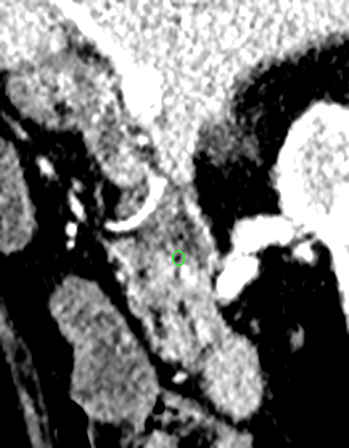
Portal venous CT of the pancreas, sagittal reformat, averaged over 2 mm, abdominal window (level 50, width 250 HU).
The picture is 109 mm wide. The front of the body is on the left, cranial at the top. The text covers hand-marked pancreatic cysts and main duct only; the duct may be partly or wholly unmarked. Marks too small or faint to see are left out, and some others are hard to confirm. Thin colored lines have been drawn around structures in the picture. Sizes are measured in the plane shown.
FINDINGS: The green outline marks a pancreatic cyst. There is a pancreatic cystic lesion, measuring about 4 mm on this plane.
Impression: Pancreatic cystic lesion.